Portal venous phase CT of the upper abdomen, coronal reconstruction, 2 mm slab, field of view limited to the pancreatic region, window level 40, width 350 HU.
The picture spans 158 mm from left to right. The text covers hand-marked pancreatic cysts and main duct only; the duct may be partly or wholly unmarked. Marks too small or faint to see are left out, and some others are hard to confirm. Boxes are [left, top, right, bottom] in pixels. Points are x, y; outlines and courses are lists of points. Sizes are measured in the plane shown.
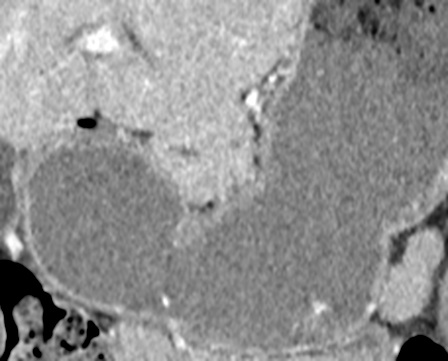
FINDINGS: This plane does not pass through a cyst. The main pancreatic duct meets this plane in two places, about 3 mm wide. Course of the first duct segment: 173,148 194,153. Second duct segment at (236, 144).
IMPRESSION: Main duct up to about 3 mm wide where seen.